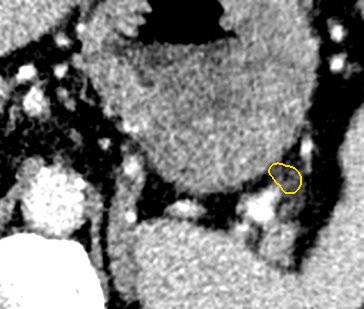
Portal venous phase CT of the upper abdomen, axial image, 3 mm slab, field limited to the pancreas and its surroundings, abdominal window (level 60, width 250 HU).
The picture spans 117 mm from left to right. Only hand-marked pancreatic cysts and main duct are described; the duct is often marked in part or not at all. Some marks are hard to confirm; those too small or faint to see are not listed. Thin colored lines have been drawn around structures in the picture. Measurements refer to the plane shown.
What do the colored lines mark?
The yellow outline marks a pancreatic cyst. There is a pancreatic cystic lesion, measuring about 11 by 7 mm on this slice.